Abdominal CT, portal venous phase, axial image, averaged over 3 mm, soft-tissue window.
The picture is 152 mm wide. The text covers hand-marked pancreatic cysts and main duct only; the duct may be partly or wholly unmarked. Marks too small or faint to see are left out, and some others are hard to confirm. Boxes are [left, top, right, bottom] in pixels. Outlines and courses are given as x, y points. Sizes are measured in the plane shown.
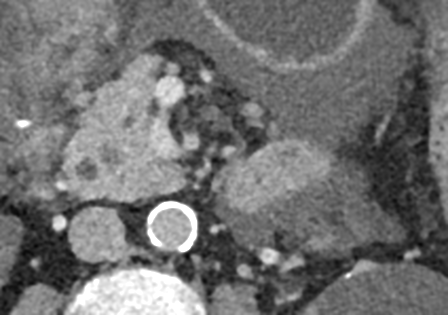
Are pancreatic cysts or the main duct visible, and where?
A cystic lesion is seen in the pancreas; it measures about 8 by 7 mm here. The main pancreatic duct is cut across, about 4 mm in caliber. Cyst: [101, 146, 119, 163]. Main duct: (128, 121).